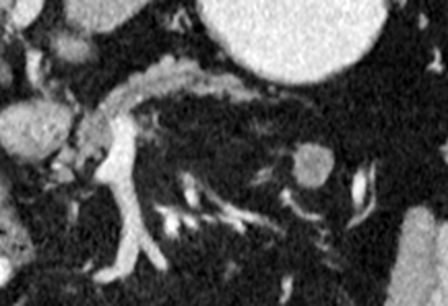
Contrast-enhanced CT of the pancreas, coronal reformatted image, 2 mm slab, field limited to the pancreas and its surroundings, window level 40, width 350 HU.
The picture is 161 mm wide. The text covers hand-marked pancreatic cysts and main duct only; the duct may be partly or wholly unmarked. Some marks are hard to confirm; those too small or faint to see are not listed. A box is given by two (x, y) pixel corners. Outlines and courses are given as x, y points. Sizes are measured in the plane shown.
- Cysts: No pancreatic cyst is seen on this plane.
- Main duct: The main pancreatic duct meets this plane in two places, about 3 mm wide.
- Position: First duct segment: (102, 122). Second duct segment: (136, 88).
- Impression: Main pancreatic duct up to about 3 mm in this view.